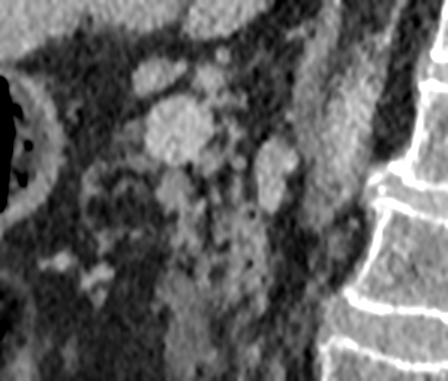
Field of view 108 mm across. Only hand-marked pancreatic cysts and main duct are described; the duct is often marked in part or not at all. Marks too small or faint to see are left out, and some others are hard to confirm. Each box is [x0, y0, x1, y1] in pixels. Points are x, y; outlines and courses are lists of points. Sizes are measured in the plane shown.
Contrast-enhanced CT of the pancreas, sagittal reconstruction, field of view limited to the pancreatic region, abdominal window (level 40, width 350 HU).
On this image: A cystic lesion is seen in the pancreas; it measures about 2.3 x 1.6 cm here. Its attenuation is about 10 HU. The edge of the cyst runs through 167,269 180,270 194,284 195,291 200,298 230,300 233,303 228,308 211,308 205,312 202,320 203,333 198,343 197,353 183,362 172,360 163,341 173,322 166,308 165,296 161,289 162,275.
Impression: Cystic lesion in the pancreas.